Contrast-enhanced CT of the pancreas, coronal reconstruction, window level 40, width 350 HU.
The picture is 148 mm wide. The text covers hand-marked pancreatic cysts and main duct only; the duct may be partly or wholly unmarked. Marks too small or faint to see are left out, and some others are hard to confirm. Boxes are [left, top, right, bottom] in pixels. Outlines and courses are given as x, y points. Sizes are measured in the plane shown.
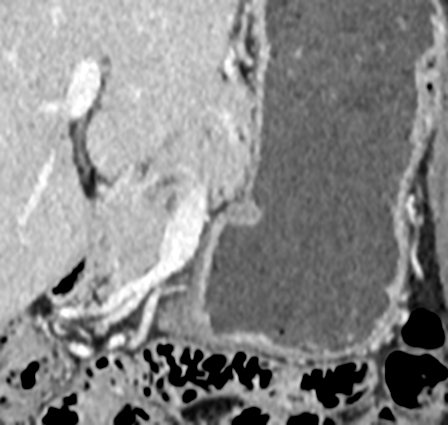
No pancreatic cyst is seen on this plane. The main duct is cut in two separate segments on this plane, about 3 mm in diameter. Position of the first duct segment: (165, 181). Position of the second duct segment: (241, 138).